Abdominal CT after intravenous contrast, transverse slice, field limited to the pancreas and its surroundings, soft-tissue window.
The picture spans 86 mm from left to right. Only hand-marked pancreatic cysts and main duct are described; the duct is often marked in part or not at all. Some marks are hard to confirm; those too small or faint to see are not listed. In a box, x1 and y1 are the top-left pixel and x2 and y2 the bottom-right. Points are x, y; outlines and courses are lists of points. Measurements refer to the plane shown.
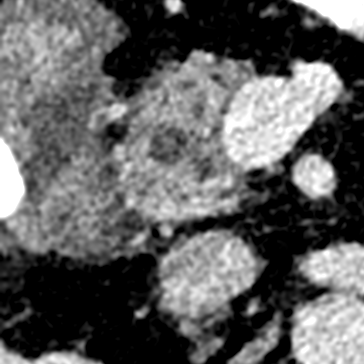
FINDINGS: A cystic lesion is seen in the pancreas; it measures about 10 by 8 mm here. Its attenuation is about 20 HU; the surrounding tissue measures about 85 HU. The main pancreatic duct is cut across, about 2 mm in caliber. The edge of the cyst runs through 167,127 181,131 186,139 186,145 179,158 171,164 156,161 147,154 150,139. Position of the main duct: (198, 110).
Conclusion: Pancreatic cystic lesion. Main duct up to about 2 mm wide where seen.